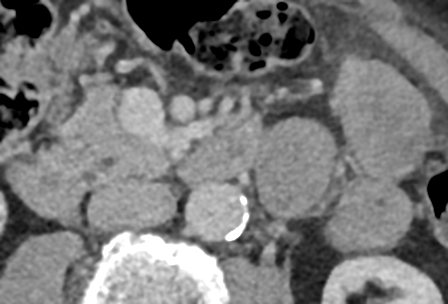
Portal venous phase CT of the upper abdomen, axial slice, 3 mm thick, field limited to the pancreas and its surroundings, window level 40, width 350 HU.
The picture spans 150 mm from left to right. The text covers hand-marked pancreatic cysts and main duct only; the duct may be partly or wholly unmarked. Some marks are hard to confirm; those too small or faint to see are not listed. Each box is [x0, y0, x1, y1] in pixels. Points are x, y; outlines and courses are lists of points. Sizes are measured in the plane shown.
FINDINGS: This slice does not pass through a cyst. The main pancreatic duct is cut across, about 4 mm wide. Main duct: (104, 163).
Impression: Main duct up to about 4 mm wide where seen.